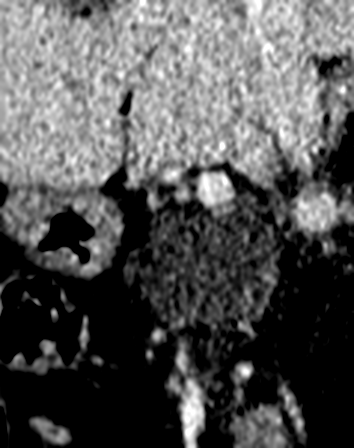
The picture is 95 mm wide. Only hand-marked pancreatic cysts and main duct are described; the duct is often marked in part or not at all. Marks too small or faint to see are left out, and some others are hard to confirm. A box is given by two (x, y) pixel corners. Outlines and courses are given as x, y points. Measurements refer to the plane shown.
CT of the pancreas, sagittal reformatted image, 2 mm thick, window level 70, width 220 HU.
- Cysts: Pancreatic cyst, about 4.0 x 3.3 cm in this plane.
- Measurements: It measures about 0 HU.
- Position: Position of the cyst: (148, 206)-(272, 330).
- Impression: Cyst in the pancreas.